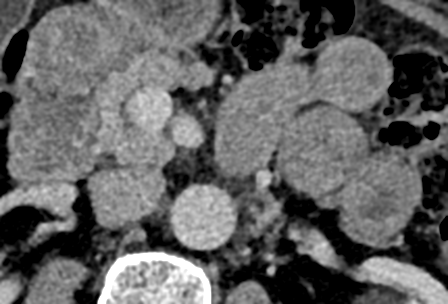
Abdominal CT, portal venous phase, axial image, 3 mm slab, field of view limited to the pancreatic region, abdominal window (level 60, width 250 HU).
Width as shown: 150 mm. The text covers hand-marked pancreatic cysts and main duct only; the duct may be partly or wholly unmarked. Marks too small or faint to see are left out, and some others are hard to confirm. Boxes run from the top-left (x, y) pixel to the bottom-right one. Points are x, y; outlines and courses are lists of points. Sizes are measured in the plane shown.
- Cysts: No pancreatic cyst is seen on this slice.
- Main duct: The main pancreatic duct runs in this plane for about 20 mm, about 3 mm in caliber.
- Position: Course of the main duct: 127,125 122,109 138,87.
- Impression: Main pancreatic duct up to about 3 mm in this view.